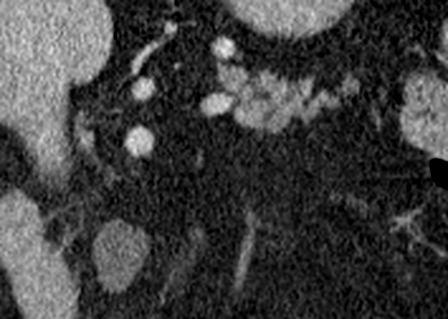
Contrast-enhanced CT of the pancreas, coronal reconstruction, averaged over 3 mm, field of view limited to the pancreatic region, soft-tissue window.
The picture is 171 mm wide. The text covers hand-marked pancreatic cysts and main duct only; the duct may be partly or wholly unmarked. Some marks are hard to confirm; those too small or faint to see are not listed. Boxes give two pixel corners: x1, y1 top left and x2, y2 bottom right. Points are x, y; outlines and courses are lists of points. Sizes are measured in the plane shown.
There is a pancreatic cyst, measuring about 3.0 x 2.2 cm on this plane. Its attenuation is about 10 HU. Cyst: x1=91 y1=217 x2=150 y2=295.